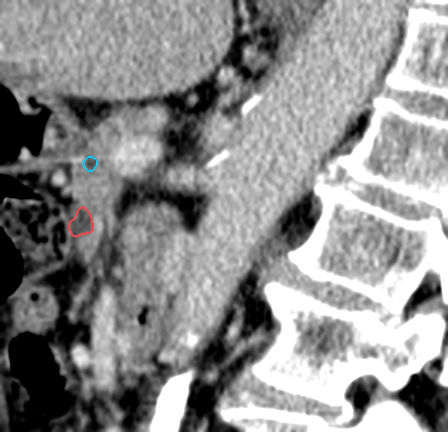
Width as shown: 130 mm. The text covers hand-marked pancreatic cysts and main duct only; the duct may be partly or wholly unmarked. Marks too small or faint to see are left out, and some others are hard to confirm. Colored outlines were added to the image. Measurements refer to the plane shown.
Abdominal CT, portal venous phase, sagittal reformat, averaged over 3 mm, window level 60, width 250 HU.
The red outline marks a pancreatic cyst. The blue outline marks the main pancreatic duct. Pancreatic cyst, about 8 by 6 mm in this plane. The main duct crosses this plane, about 3 mm in diameter.